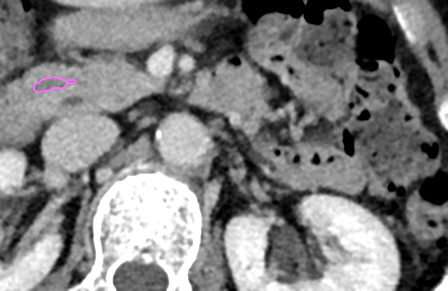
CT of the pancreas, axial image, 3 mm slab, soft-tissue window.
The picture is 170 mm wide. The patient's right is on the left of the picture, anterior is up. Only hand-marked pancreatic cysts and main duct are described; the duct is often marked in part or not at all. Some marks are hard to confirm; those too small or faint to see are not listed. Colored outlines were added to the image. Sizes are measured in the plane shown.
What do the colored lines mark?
The pink outline marks the main pancreatic duct. No pancreatic cyst is seen on this slice. The main duct crosses this plane, about 4 mm in diameter.